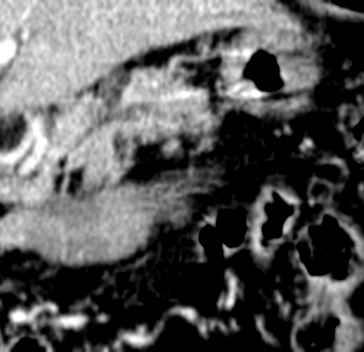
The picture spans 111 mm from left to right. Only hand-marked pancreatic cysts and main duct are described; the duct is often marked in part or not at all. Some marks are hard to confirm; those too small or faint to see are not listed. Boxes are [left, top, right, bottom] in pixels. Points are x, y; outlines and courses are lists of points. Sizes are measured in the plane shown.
Contrast-enhanced CT of the pancreas, coronal reformatted image, 2 mm thick, field limited to the pancreas and its surroundings, soft-tissue window.
FINDINGS: There is a pancreatic cyst, measuring about 13 by 8 mm on this plane. It lies less than 1 mm from the main pancreatic duct on this image. The main duct is cut in four separate segments on this plane, about 3 mm in diameter. Cyst at [103, 77, 130, 119]. First duct segment: (79, 141). Course of the second duct segment: 88,133 102,120. Third duct segment at (145, 108). Position of the fourth duct segment: (184, 119).
IMPRESSION: 13 mm cyst in the pancreas. Main pancreatic duct up to about 3 mm in this view.